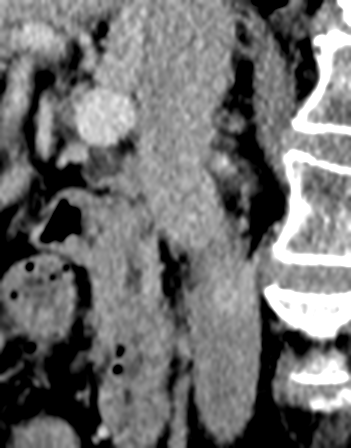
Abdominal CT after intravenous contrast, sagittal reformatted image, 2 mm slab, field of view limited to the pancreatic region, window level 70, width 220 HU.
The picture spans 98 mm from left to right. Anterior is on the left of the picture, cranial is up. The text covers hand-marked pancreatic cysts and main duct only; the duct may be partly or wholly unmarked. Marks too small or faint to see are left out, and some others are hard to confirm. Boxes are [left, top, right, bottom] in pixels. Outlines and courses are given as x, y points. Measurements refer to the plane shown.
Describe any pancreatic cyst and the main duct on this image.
This plane shows a cyst in the pancreas, about 4 mm. Cyst at (127, 394).